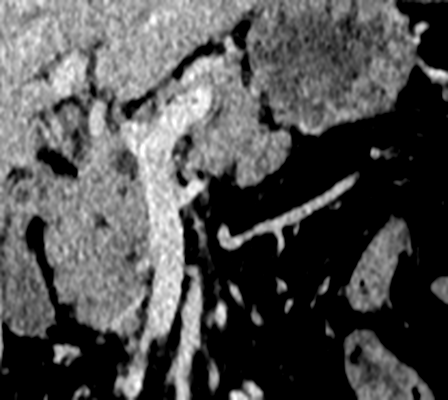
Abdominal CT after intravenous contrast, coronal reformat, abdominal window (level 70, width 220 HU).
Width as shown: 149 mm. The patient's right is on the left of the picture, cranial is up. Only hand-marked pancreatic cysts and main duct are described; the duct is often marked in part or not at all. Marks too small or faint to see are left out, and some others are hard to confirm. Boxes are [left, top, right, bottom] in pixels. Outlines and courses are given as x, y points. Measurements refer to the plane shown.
Findings: Pancreatic cyst, about 10 by 8 mm in this plane. Its attenuation is about 20 HU; the surrounding tissue measures about 95 HU. The main duct crosses this plane, about 3 mm in caliber. Cyst: [113, 149, 137, 176]. Main duct: (122, 191).
Conclusion: Cyst in the pancreas. Main duct up to about 3 mm wide where seen.